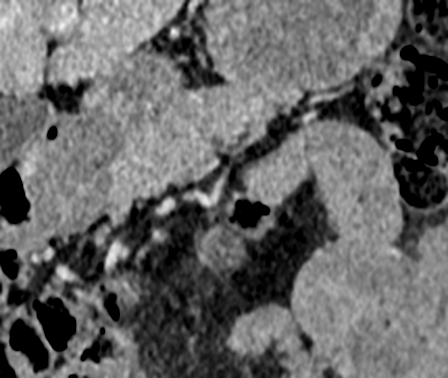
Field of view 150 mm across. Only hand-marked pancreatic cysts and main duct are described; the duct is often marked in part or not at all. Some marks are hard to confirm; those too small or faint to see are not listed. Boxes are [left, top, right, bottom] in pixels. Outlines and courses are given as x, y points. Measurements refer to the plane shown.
Contrast-enhanced CT of the pancreas, coronal reformatted image, soft-tissue window.
- Cysts: No pancreatic cyst is seen on this plane.
- Main duct: The main pancreatic duct is cut across, about 2 mm wide.
- Position: Main duct at (174, 136).
- Impression: Main pancreatic duct up to about 2 mm in this view.